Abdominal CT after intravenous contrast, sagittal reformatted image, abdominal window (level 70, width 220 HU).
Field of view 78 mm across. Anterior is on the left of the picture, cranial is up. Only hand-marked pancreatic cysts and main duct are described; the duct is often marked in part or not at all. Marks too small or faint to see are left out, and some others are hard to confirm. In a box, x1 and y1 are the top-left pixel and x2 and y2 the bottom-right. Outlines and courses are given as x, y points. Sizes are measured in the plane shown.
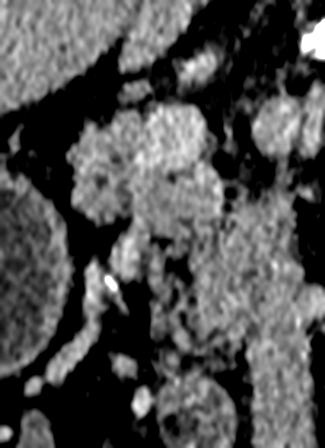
Findings: There is a pancreatic cyst, measuring about 4 mm on this plane. It lies about 4 mm from the main duct. The main pancreatic duct is cut across, about 2 mm in caliber. Cyst: (101, 182). Main duct: (113, 155).
Summary: Pancreatic cyst. Main pancreatic duct up to about 2 mm in this view.